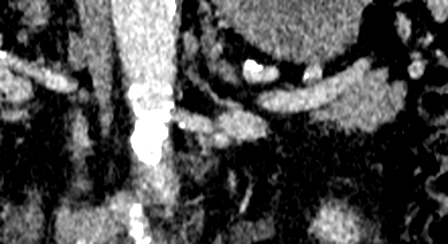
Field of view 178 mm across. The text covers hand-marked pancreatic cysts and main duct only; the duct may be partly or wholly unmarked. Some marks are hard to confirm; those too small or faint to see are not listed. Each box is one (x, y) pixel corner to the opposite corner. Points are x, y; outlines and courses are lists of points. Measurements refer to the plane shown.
Portal venous phase CT of the upper abdomen, coronal reformatted image, field of view limited to the pancreatic region, soft-tissue window.
There is a pancreatic cystic lesion, measuring about 7 x 4 mm on this plane. Position of the cyst: (385, 94) to (394, 109).